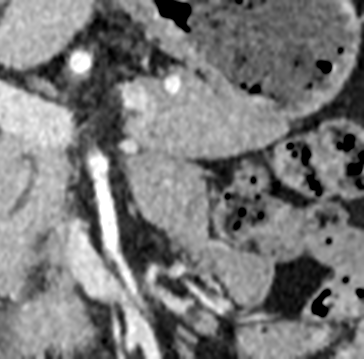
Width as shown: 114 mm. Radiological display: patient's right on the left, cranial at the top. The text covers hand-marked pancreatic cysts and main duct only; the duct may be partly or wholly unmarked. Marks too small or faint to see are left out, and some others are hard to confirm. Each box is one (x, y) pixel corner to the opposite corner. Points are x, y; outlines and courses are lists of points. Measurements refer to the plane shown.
Contrast-enhanced CT of the pancreas, coronal reconstruction, field of view limited to the pancreatic region, soft-tissue window.
The main pancreatic duct is cut across, about 2 mm wide. Position of the main duct: (202, 131).